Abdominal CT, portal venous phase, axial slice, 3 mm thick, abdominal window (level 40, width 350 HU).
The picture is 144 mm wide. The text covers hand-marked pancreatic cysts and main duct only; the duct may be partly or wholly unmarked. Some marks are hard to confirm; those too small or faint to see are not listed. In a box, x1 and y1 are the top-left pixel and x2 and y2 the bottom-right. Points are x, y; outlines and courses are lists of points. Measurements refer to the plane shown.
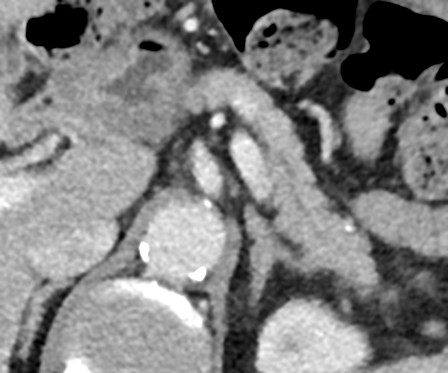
{"cysts": "This slice does not pass through a cyst.", "main duct": "The main pancreatic duct meets this plane in three places, about 3 mm in diameter.", "position": "Course of the first duct segment: 282,158 290,174. Second duct segment: (291, 185). Third duct segment at (300, 206).", "impression": "Main pancreatic duct up to about 3 mm in this view."}